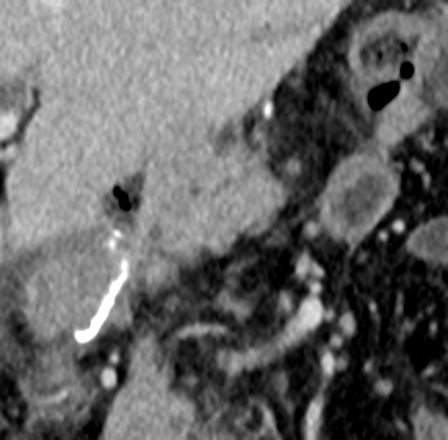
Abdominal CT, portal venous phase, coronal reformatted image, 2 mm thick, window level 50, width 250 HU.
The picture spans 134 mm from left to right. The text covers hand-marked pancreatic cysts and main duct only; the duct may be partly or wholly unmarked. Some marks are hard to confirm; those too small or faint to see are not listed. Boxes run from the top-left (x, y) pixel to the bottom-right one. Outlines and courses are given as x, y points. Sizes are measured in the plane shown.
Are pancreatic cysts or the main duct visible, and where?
This plane does not pass through a cyst. An 8 mm stretch of the main pancreatic duct lies in the plane, about 2 mm in caliber. Course of the main duct: 216,191 228,182.